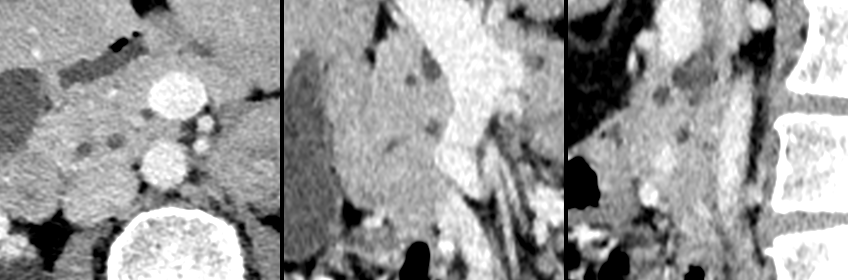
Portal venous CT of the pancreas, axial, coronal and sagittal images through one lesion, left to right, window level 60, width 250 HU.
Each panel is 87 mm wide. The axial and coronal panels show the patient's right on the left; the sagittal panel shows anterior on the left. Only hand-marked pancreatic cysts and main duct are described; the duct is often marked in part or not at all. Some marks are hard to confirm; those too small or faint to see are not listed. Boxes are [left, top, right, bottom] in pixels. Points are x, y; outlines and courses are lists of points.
- Lesion: Pancreatic cystic lesion, seen in three planes. Dimensions on these planes: 4 (transverse) x 4 (AP) x 4 (craniocaudal) mm. The panels also cut one other cystic lesion.
- Main duct: The main duct can be seen on the coronal and sagittal panels, 3 to 5 mm in caliber. The lesion lies about 10 mm from the main pancreatic duct.
- Position: Position of the cyst on the axial panel: (146, 114). Cyst on the coronal panel: (431, 130). Cyst on the sagittal panel: (683, 138).
- Impression: 4 mm cystic lesion in the pancreas.